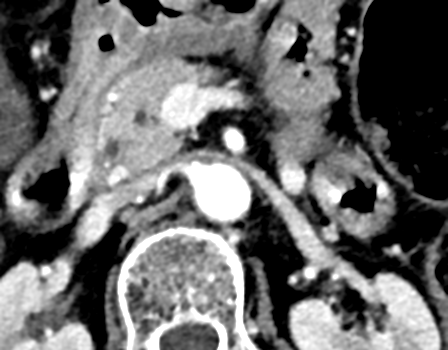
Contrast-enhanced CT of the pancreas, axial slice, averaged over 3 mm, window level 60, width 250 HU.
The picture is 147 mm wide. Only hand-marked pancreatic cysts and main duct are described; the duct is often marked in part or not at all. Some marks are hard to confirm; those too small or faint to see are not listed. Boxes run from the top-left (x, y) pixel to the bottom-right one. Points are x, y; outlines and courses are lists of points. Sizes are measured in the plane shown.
Findings: The main pancreatic duct is cut across, about 3 mm wide. Position of the main duct: (140, 115).
IMPRESSION: Main pancreatic duct up to about 3 mm in this view.